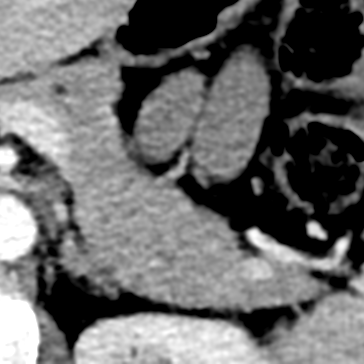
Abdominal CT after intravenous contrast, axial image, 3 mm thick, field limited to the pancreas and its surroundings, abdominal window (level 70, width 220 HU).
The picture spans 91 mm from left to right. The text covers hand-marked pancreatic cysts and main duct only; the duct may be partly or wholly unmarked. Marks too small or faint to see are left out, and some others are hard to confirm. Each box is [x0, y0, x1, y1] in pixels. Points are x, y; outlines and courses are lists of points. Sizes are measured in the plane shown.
Description: The main pancreatic duct is cut across, about 3 mm in diameter. Main duct at (59, 90).
Summary: Main duct up to about 3 mm wide where seen.